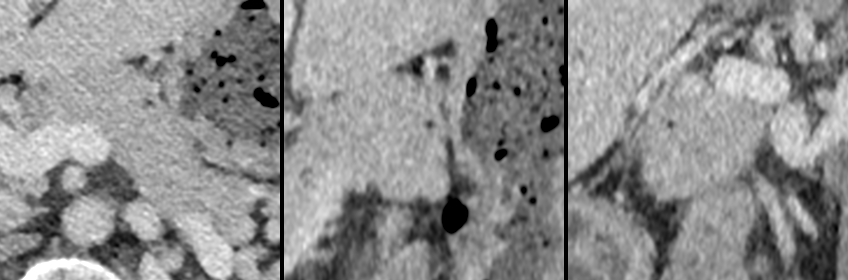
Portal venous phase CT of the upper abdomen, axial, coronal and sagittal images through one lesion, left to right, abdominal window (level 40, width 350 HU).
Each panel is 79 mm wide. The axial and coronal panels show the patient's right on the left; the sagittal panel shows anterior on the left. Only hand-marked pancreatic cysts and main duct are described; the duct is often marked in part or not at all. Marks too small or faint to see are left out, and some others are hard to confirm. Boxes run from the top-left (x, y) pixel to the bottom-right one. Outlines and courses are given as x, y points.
The three planes cross in a pancreatic cyst. On these planes it measures about 3 mm transverse, 3 mm anteroposterior and 3 mm craniocaudal. The main duct can be seen on the coronal and sagittal panels, about 3 mm in diameter. The lesion lies about 5 mm from the main pancreatic duct. Cyst on the axial panel at (148, 103). Position of the cyst on the coronal panel: (429, 122). Cyst on the sagittal panel: (671, 122).